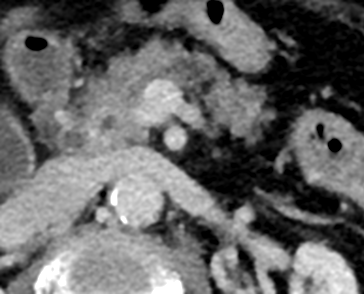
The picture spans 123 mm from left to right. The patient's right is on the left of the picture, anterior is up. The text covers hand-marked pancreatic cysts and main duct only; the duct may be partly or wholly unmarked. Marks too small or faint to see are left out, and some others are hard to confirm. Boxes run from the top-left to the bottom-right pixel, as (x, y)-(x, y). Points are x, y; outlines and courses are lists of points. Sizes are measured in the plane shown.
Portal venous phase CT of the upper abdomen, axial slice, 3 mm slab, field limited to the pancreas and its surroundings, abdominal window (level 50, width 300 HU).
This slice shows a cyst in the pancreas, about 6 x 4 mm. Cyst at (101, 115)-(114, 129).